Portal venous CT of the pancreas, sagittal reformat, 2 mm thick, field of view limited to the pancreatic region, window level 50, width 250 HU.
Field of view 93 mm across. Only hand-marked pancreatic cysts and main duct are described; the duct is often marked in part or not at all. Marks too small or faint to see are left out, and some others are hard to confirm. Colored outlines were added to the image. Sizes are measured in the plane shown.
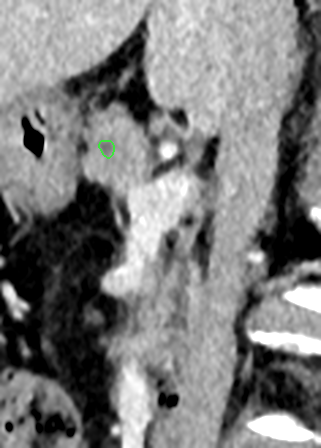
The structure outlined in green is the main pancreatic duct. No pancreatic cyst is seen on this plane. The main duct crosses this plane, about 3 mm in caliber.